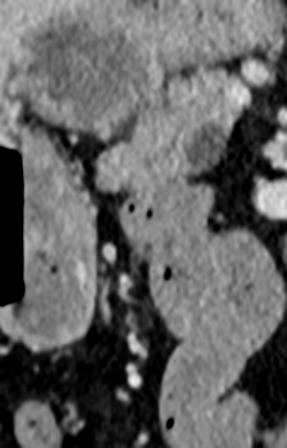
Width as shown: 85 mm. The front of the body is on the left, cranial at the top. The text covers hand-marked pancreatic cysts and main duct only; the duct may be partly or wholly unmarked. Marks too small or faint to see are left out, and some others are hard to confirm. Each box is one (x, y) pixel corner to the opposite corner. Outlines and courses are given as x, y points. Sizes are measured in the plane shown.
Abdominal CT, portal venous phase, sagittal reformatted image, averaged over 2 mm, field limited to the pancreas and its surroundings, soft-tissue window.
{"cysts": "There is a pancreatic cystic lesion, measuring about 1.5 x 1.0 cm on this plane.", "measurements": "It measures about 5 HU.", "position": "Outline of the cyst: 205,123 213,123 218,126 219,130 217,137 222,146 219,150 217,161 200,169 192,166 188,161 185,149 191,142 197,129.", "impression": "Pancreatic cystic lesion, up to 15 mm."}